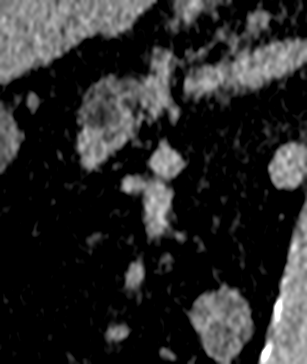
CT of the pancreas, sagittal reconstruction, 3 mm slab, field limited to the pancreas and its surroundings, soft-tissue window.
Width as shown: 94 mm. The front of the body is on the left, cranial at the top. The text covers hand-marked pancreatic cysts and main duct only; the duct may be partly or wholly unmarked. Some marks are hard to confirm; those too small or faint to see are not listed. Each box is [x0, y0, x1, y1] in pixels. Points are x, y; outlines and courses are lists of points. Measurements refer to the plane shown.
On this image: This plane shows a cystic lesion in the pancreas, about 13 x 9 mm. It measures about -5 HU, against about 30 HU in the tissue around it. The edge of the cyst runs through 107,91 112,93 115,97 114,105 118,111 118,115 106,128 92,127 87,121 88,108 96,98.
IMPRESSION: Cystic lesion in the pancreas.